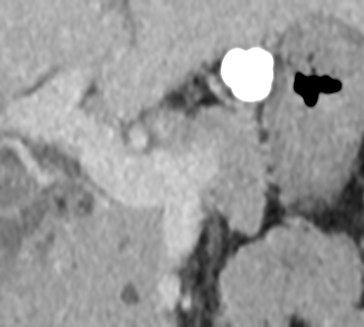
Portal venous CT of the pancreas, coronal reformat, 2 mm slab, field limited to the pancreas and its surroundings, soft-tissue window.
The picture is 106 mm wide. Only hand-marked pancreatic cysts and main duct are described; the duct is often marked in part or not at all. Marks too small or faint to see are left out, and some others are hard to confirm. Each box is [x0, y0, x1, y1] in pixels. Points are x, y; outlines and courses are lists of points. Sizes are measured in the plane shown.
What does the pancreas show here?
Pancreatic cystic lesion, about 6 mm in this plane. The main duct is cut in two separate segments on this plane, about 3 mm wide. Cyst: [120, 283, 138, 304]. First duct segment: (125, 240). Second duct segment at (239, 174).